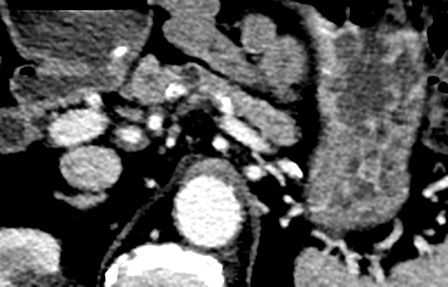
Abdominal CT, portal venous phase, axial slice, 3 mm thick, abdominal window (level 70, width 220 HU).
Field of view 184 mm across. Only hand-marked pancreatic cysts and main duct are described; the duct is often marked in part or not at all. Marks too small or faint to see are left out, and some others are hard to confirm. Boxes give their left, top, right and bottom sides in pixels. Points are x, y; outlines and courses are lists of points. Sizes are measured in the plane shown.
Description: There is a pancreatic cyst, measuring about 10 x 7 mm on this slice. It measures about 20 HU. The main duct crosses this plane, about 3 mm in diameter. Cyst: left=180, top=67, right=198, bottom=91. Position of the main duct: (150, 78).
Summary: Cyst in the pancreas. Main duct up to about 3 mm wide where seen.